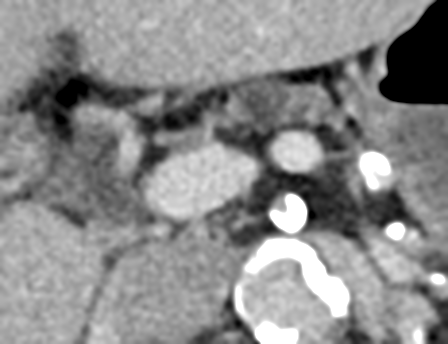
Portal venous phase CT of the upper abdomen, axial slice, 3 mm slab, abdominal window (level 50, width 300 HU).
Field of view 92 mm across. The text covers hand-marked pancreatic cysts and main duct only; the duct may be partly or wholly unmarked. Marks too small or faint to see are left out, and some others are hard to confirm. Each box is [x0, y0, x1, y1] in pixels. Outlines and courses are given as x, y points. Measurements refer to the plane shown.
- Cysts: Pancreatic cystic lesion, about 6 x 4 mm in this plane.
- Position: Cyst at [242, 89, 268, 110].
- Impression: Pancreatic cystic lesion.